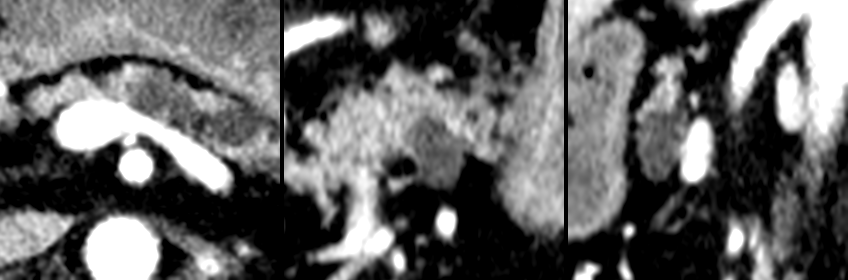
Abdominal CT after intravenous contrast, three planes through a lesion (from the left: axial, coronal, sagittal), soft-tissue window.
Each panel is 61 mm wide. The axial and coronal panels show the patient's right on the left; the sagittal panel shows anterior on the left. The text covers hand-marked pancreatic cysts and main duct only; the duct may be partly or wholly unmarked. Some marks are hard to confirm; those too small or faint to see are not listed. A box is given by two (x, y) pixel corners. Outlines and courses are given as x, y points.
{"lesion": "All three panels show a cystic lesion in the pancreas. Dimensions on these planes: 16 (transverse) x 12 (AP) x 17 (craniocaudal) mm. Its volume is about 2 mL. Part of it lies outside these three planes; its longest dimension is about 34 mm.", "measurements": "It measures about 15 HU.", "position": "The edge of the cyst on the axial panel runs through (154, 70) (168, 72) (177, 86) (189, 93) (199, 114) (199, 120) (183, 124) (165, 112) (146, 114) (133, 105) (128, 87) (135, 84) (147, 72). The edge of the cyst on the coronal panel runs through (426, 109) (442, 119) (454, 133) (462, 134) (466, 139) (458, 174) (438, 187) (421, 177) (416, 168) (415, 154) (405, 141) (405, 136) (413, 123). Outline of the cyst on the sagittal panel: (658, 104) (668, 109) (678, 110) (688, 119) (688, 125) (681, 133) (676, 156) (668, 173) (660, 179) (649, 175) (644, 170) (641, 160) (642, 142) (637, 133) (645, 115).", "impression": "Pancreatic cystic lesion, up to 34 mm."}